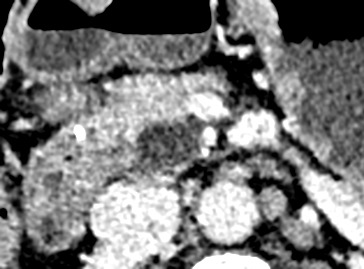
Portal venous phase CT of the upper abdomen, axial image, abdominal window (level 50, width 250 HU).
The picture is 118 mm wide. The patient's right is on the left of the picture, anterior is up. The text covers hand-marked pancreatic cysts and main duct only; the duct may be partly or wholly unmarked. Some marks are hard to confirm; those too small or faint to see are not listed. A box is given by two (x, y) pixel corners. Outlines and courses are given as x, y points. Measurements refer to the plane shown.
Findings: There is a pancreatic cystic lesion, measuring about 2.7 x 1.7 cm on this slice. It measures about 5 HU. The main pancreatic duct is cut across, about 3 mm wide. The edge of the cyst runs through (193, 119) (197, 119) (203, 124) (199, 132) (199, 138) (202, 145) (194, 158) (182, 162) (171, 173) (154, 172) (142, 174) (136, 170) (135, 164) (138, 157) (136, 145) (139, 134) (142, 130) (148, 125) (158, 121) (172, 123) (176, 121) (186, 122). Main duct at (92, 131).
Conclusion: Cystic lesion in the pancreas. Main duct up to about 3 mm wide where seen.